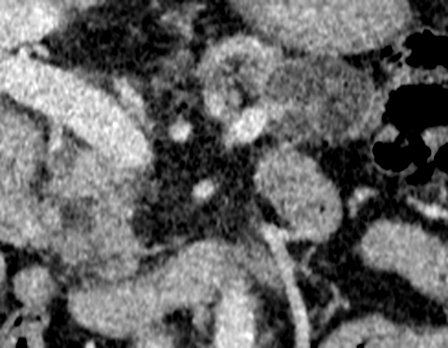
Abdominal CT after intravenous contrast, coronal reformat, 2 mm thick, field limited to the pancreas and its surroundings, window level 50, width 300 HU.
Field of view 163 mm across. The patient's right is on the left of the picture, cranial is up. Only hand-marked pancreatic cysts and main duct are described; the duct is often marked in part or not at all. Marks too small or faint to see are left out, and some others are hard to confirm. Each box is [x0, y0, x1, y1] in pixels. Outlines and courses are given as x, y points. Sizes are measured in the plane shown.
This plane shows five cystic areas. They are listed from left to right on the picture. The first is about 19 by 15 mm. The second is about 9 by 5 mm. The third is about 3 mm. The fourth is about 17 x 6 mm. The fifth is about 4.1 x 3.1 cm. The first and second are parts of one lesion that join on other planes. The first measures about 5 HU, against about 70 HU in the tissue around it. The fifth measures about 5 HU. The edge of the first area runs through 72,196 77,198 90,196 96,201 96,205 93,209 93,218 96,223 86,234 82,234 75,230 69,230 64,233 57,233 57,231 61,228 60,210 62,205 66,199. Outline of the second area: 93,246 96,249 96,253 108,264 106,267 97,268 94,266 91,260. Position of the third area: (117, 188). Outline of the fourth area: 166,54 180,54 198,64 204,72 200,74 172,69 161,62 163,56. Outline of the fifth area: 309,55 339,58 349,68 370,76 372,80 369,103 362,111 360,120 336,138 321,131 314,122 311,123 311,130 286,138 280,130 287,126 286,112 296,102 282,103 267,97 263,91 269,74 279,68 293,66 300,58.